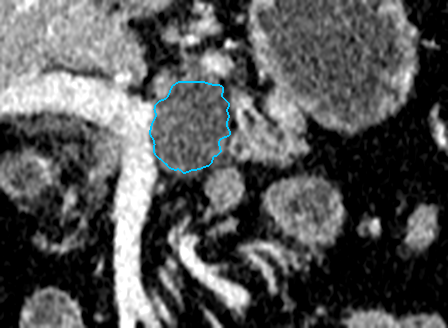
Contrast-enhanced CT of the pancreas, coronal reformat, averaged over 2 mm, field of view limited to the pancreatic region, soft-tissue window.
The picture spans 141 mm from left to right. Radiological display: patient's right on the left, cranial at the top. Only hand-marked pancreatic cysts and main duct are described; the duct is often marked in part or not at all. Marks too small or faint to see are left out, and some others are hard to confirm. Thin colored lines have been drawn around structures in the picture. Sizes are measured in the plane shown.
The blue outline marks a pancreatic cyst. A cyst is seen in the pancreas; it measures about 30 by 24 mm here. It measures about 15 HU.